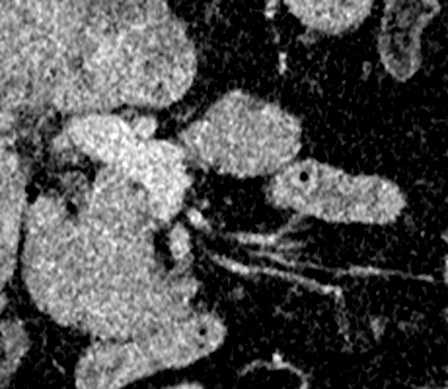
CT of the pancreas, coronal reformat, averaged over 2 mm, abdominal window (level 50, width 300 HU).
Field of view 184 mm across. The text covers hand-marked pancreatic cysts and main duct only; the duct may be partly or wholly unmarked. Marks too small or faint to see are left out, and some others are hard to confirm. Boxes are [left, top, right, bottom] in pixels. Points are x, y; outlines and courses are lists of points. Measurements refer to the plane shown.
Findings: Pancreatic cystic lesion, about 7 by 5 mm in this plane. Position of the cyst: [246, 99, 261, 110].
Impression: Pancreatic cystic lesion, up to 7 mm.